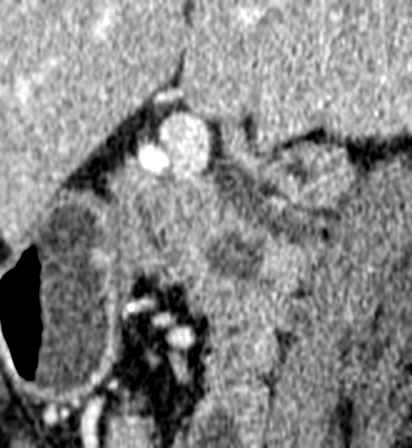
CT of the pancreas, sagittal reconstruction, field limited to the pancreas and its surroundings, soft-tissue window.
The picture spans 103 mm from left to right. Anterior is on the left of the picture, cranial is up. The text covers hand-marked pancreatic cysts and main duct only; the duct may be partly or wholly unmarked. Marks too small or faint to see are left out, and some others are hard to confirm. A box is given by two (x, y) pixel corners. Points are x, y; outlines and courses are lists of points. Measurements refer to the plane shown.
This plane shows a cystic lesion in the pancreas, about 1.4 x 1.1 cm. Its attenuation is about 25 HU; the surrounding tissue measures about 90 HU. The main pancreatic duct is cut across, about 4 mm in caliber. The edge of the cyst runs through (226, 232) (235, 232) (245, 244) (255, 250) (253, 259) (259, 269) (255, 277) (243, 280) (235, 276) (222, 275) (210, 269) (209, 254) (218, 245) (220, 238). Position of the main duct: (139, 208).